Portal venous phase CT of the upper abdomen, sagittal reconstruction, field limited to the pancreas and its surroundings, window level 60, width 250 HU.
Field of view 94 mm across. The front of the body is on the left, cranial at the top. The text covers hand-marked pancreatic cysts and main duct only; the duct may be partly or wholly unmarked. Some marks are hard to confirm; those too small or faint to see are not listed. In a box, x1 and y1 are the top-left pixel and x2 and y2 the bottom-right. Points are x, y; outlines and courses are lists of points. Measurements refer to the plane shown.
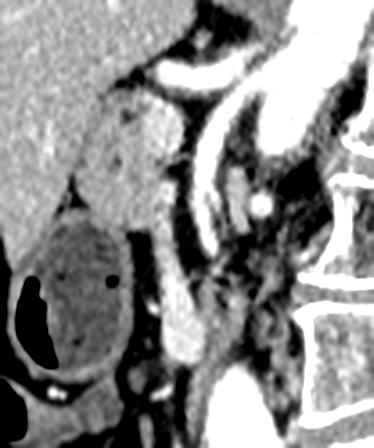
- Cysts: This plane shows a cyst in the pancreas, about 5 mm.
- Measurements: The distance from it to the main pancreatic duct is about 8 mm.
- Main duct: The main duct crosses this plane, about 3 mm in diameter.
- Position: Cyst at (127, 118). Position of the main duct: (116, 161).
- Impression: 5 mm cyst in the pancreas. Main pancreatic duct up to about 3 mm in this view.